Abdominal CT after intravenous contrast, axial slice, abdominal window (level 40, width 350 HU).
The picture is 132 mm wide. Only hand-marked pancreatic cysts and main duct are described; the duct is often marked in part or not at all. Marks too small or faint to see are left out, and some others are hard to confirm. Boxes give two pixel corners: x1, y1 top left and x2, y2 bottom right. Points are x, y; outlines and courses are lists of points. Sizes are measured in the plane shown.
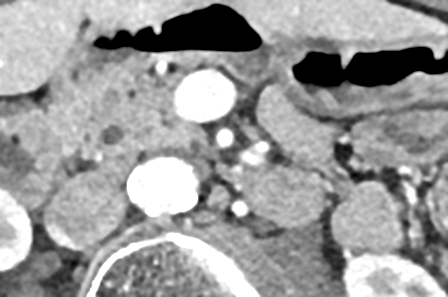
{"cysts": "This slice shows a cystic lesion in the pancreas, about 6 x 2 mm.", "position": "Position of the cyst: x1=159 y1=109 x2=169 y2=125.", "impression": "Cystic lesion in the pancreas."}